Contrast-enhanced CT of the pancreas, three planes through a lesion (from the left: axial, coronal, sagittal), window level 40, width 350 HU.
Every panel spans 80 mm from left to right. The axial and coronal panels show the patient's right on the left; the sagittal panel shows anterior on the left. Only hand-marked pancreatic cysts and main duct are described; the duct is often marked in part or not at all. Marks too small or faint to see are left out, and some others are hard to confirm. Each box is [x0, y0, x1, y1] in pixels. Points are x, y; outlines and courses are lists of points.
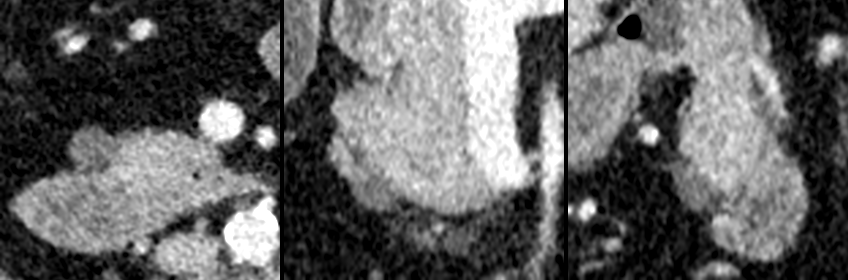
FINDINGS: All three panels show a cystic lesion in the pancreas. On these planes it measures about 12 mm transverse, 12 mm anteroposterior and 11 mm craniocaudal. It measures about 30 HU. Cyst on the axial panel: [74, 129, 114, 169]. Cyst on the coronal panel: [358, 174, 398, 213]. Cyst on the sagittal panel: [681, 175, 721, 213].
Summary: Pancreatic cystic lesion, up to 12 mm.